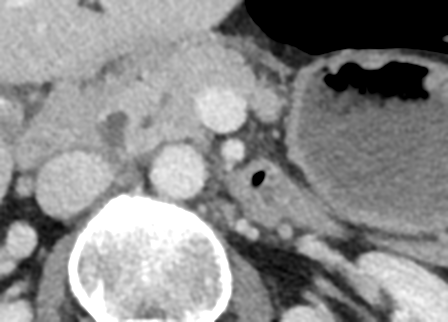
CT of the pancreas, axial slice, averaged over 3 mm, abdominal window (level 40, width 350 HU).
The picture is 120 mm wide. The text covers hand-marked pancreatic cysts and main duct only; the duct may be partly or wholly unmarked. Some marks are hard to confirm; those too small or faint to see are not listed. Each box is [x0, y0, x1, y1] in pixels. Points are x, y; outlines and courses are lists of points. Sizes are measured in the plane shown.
Findings: This slice does not pass through a cyst. The main pancreatic duct meets this plane in two places, about 3 mm in diameter. Position of the first duct segment: (147, 121). Position of the second duct segment: (164, 100).
IMPRESSION: Main pancreatic duct up to about 3 mm in this view.